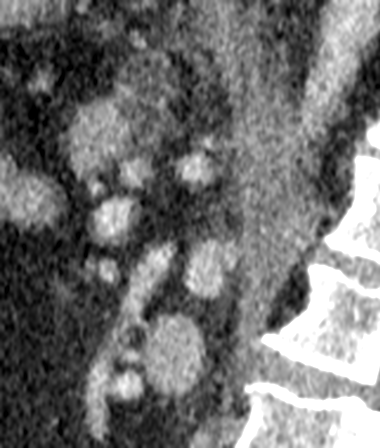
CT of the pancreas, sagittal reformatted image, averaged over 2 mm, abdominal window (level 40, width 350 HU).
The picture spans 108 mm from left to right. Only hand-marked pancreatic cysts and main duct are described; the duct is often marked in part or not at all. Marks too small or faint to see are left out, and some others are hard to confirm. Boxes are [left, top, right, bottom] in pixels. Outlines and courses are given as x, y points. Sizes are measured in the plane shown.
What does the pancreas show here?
This plane shows a cystic lesion in the pancreas, about 2.8 x 1.8 cm. Its attenuation is about 0 HU. Outline of the cyst: 147,50 153,51 160,62 174,75 178,82 178,90 172,97 160,97 157,100 157,105 168,114 168,118 154,125 147,136 142,138 137,146 133,146 132,140 137,128 120,115 122,103 131,94 132,89 129,85 118,79 117,69.